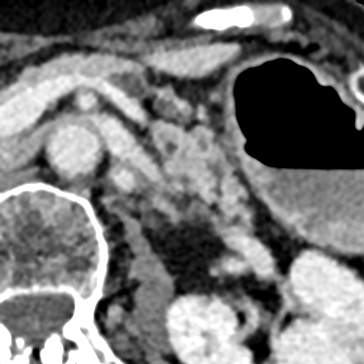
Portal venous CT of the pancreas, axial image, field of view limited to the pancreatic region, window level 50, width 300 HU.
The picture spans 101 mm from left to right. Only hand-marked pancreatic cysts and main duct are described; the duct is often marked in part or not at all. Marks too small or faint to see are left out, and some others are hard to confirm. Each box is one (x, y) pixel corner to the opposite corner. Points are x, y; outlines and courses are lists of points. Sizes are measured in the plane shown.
On this image: This slice shows a cystic lesion in the pancreas, about 10 by 6 mm. The main pancreatic duct meets this plane in two places, about 3 mm in diameter. Cyst: (111, 73) to (145, 96). Position of the first duct segment: (203, 145). Second duct segment at (215, 168).
Impression: Cystic lesion in the pancreas. Main duct up to about 3 mm wide where seen.